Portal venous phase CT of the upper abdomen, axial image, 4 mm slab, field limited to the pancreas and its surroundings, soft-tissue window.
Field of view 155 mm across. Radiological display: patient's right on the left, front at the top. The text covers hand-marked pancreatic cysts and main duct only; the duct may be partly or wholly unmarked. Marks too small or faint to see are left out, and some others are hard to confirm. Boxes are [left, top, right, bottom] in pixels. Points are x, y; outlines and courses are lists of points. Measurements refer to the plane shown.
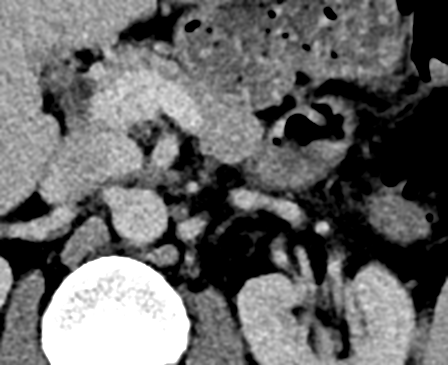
{"main duct": "The main pancreatic duct is cut across, about 3 mm wide.", "position": "Main duct at (174, 77).", "impression": "Main pancreatic duct up to about 3 mm in this view."}